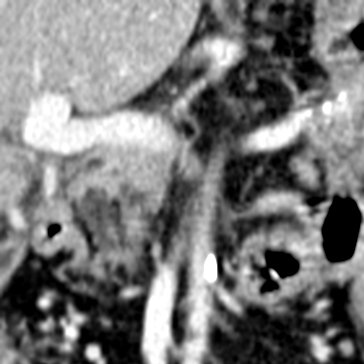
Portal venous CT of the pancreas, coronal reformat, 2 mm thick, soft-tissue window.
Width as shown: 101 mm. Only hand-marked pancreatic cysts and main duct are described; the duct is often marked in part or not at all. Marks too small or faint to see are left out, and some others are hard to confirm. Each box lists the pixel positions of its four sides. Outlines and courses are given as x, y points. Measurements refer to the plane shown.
Findings: A cystic lesion is seen in the pancreas; it measures about 14 by 10 mm here. It measures about 10 HU, against about 50 HU in the tissue around it. The main duct crosses this plane, about 3 mm in diameter. Cyst at left=78, top=202, right=116, bottom=247. Main duct: (355, 147).
Impression: Pancreatic cystic lesion, up to 14 mm. Main duct up to about 3 mm wide where seen.